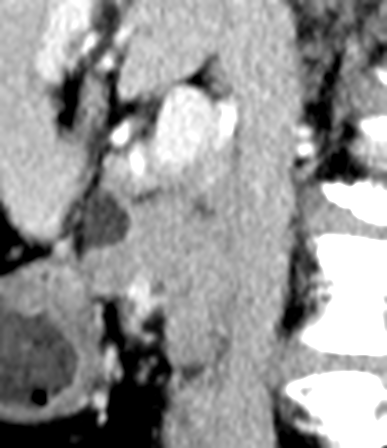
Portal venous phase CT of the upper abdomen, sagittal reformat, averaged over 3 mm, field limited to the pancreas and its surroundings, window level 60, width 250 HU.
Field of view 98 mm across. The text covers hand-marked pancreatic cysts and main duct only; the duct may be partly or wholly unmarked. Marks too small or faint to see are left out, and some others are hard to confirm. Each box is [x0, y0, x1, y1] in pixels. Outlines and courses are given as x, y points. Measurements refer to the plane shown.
Findings: This plane shows a cystic lesion in the pancreas, about 16 by 13 mm. Its attenuation is about 10 HU; the surrounding tissue measures about 85 HU. The main duct is cut in two separate segments on this plane, about 4 mm wide. Position of the cyst: [78, 188, 128, 247]. Course of the first duct segment: 133,200 163,193. Second duct segment: (200, 209).
Summary: Pancreatic cystic lesion, up to 16 mm. Main pancreatic duct up to about 4 mm in this view.